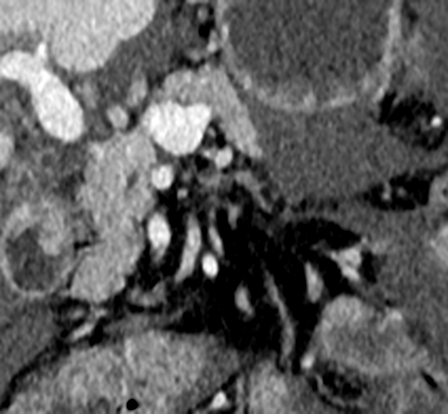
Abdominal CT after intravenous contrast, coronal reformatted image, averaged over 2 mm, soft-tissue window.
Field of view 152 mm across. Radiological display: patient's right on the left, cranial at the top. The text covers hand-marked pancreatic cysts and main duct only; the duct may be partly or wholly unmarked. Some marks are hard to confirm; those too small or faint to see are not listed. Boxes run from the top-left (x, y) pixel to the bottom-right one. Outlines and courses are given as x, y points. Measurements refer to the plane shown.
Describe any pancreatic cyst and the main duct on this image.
The main duct crosses this plane, about 4 mm in caliber. Main duct: (131, 181).